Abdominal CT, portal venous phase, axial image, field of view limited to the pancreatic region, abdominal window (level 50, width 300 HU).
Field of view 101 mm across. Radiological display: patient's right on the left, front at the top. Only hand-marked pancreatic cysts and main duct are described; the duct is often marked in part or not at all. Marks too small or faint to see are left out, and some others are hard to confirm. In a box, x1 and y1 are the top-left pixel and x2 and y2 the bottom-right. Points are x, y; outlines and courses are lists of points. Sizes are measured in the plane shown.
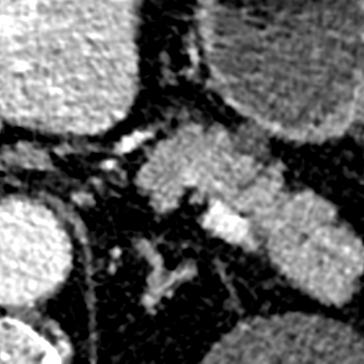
Description: This slice shows a cystic lesion in the pancreas, about 10 by 8 mm. Its attenuation is about 10 HU. The edge of the cyst runs through 250,125 256,125 261,131 265,140 264,147 261,152 256,154 242,154 235,150 232,139 241,128.
Summary: Pancreatic cystic lesion.